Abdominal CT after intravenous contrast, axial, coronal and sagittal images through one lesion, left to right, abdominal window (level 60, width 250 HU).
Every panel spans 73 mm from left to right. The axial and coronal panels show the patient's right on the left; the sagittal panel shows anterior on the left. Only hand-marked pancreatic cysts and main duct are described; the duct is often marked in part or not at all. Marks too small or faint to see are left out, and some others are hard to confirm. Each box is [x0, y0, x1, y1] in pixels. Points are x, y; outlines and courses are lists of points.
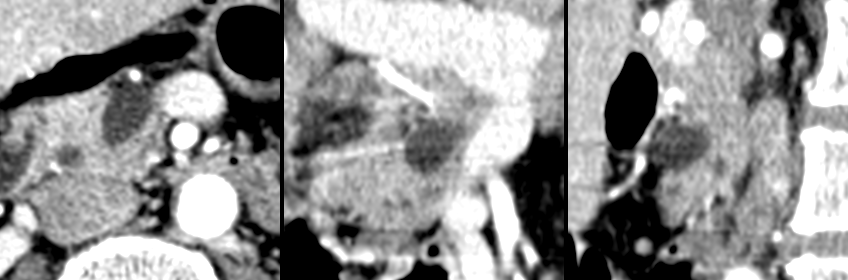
Pancreatic cystic lesion, seen in three planes. Dimensions on these planes: 16 (transverse) x 17 (AP) x 13 (craniocaudal) mm. Volume: about 1.7 mL. Part of it lies outside these three planes; its longest dimension is about 28 mm. Its attenuation is about 15 HU. Outline of the cyst on the axial panel: 127,82 145,85 150,90 152,108 145,120 129,138 116,145 110,145 103,137 102,116 114,90. Outline of the cyst on the coronal panel: 450,123 460,124 463,128 464,136 447,155 441,167 436,171 428,173 413,171 405,159 405,144 408,136 424,127 439,127. The edge of the cyst on the sagittal panel runs through 673,124 700,129 706,133 709,139 706,152 688,167 680,170 674,170 657,163 651,152 653,140.